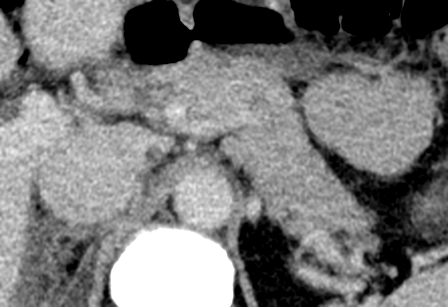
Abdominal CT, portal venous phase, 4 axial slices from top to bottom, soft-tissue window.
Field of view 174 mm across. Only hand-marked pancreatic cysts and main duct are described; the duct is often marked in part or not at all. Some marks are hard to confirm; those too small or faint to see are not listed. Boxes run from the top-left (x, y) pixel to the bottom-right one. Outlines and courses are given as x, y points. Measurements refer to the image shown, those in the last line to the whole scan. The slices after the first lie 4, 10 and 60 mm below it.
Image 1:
A cystic lesion is seen in the pancreas; it measures about 5 mm here. Cyst at (257, 100).
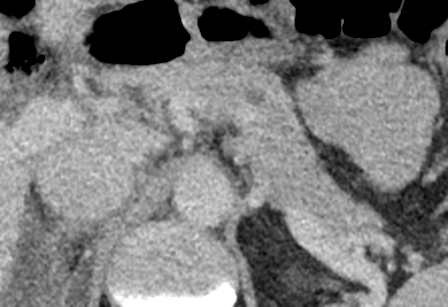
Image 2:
There is a pancreatic cystic lesion, measuring about 10 by 7 mm on this slice. Its attenuation is about 35 HU. The main duct crosses this plane, about 2 mm in caliber. Position of the cyst: (244, 85) to (265, 105). Position of the main duct: (316, 214).
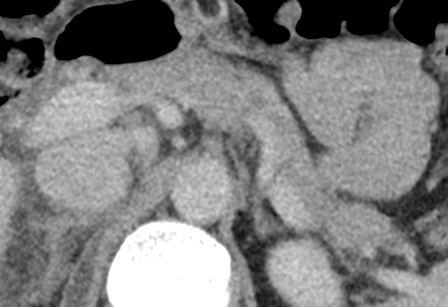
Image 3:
This slice shows a cystic lesion in the pancreas, about 6 x 5 mm. Cyst at (251, 96) to (265, 108).
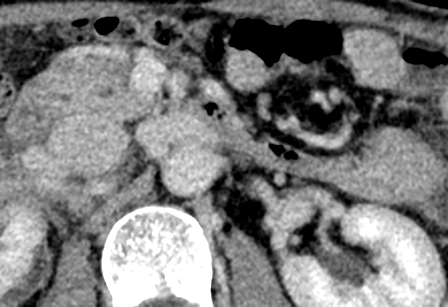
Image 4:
This slice does not pass through a cyst. The main pancreatic duct is cut across, about 3 mm in diameter. Position of the main duct: (109, 91).
Summary: Largest pancreatic cystic lesion up to 14 mm.